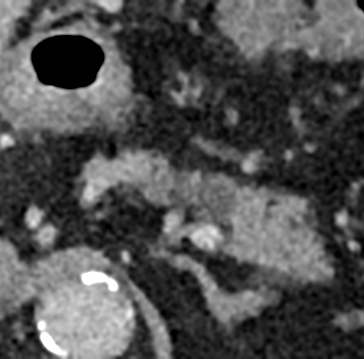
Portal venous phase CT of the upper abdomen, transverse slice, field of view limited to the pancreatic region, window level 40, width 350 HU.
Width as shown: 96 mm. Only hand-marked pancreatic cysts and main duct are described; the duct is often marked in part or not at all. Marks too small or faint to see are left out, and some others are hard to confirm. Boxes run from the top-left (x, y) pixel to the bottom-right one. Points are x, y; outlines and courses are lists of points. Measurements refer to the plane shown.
Description: A cyst is seen in the pancreas; it measures about 1.2 x 1.0 cm here. Its attenuation is about 5 HU. Position of the cyst: (194, 182) to (236, 220).
IMPRESSION: Pancreatic cyst.